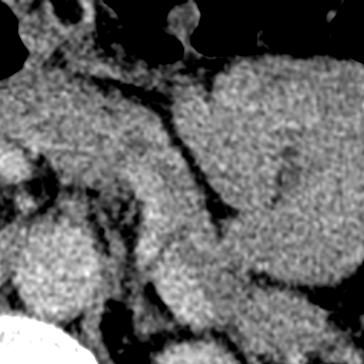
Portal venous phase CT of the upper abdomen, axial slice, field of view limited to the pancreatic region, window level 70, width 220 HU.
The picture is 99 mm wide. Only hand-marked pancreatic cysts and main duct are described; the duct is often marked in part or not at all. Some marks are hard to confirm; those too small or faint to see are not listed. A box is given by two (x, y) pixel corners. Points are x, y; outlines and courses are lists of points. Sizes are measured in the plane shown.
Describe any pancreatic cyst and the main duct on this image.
This slice shows a cyst in the pancreas, about 6 by 5 mm. Cyst at (128, 138)-(149, 154).